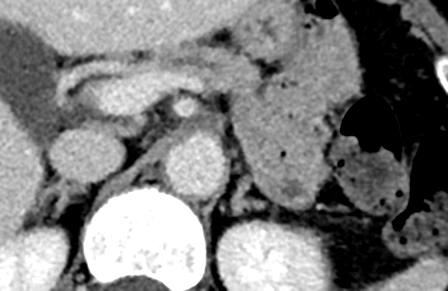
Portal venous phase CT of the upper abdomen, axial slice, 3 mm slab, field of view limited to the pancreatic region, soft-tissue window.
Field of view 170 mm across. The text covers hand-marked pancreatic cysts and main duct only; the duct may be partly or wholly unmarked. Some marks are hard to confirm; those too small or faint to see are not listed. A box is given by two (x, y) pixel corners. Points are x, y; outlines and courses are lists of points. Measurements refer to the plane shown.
No pancreatic cyst is seen on this slice. The main duct can be followed for about 20 mm on this slice, about 4 mm wide. The main duct runs through (176, 62) (191, 61) (213, 65).